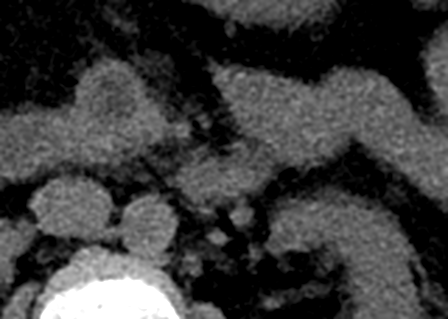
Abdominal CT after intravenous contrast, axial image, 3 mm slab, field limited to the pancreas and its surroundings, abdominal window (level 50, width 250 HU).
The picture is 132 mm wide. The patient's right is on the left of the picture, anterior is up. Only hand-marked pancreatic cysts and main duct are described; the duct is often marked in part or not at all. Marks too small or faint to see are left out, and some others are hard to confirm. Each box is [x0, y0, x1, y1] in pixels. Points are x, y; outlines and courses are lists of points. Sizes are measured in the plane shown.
A cyst is seen in the pancreas; it measures about 15 by 12 mm here. It measures about 0 HU, against about 20 HU in the tissue around it. Cyst at [96, 73, 137, 119].